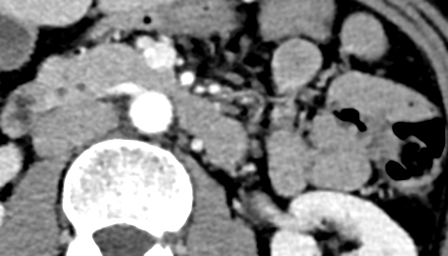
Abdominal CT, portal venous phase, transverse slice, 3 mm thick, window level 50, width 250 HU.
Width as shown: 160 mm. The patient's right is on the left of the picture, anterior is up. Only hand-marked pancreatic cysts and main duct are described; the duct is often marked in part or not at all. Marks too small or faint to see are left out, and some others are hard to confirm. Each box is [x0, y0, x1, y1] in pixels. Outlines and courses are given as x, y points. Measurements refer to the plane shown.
- Cysts: No pancreatic cyst is seen on this slice.
- Main duct: The main duct crosses this plane, about 3 mm in caliber.
- Position: Main duct: (81, 86).
- Impression: Main pancreatic duct up to about 3 mm in this view.